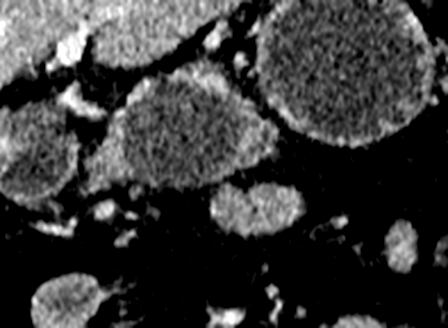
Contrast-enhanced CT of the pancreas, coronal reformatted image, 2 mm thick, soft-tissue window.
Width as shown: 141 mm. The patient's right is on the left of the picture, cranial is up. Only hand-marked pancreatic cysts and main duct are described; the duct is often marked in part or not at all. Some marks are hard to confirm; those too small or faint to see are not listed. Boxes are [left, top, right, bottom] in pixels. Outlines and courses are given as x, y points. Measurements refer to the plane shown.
On this image: Pancreatic cyst, about 3.9 x 3.4 cm in this plane. Its attenuation is about 5 HU. Cyst at [121, 80, 242, 186].
Summary: Cyst in the pancreas.